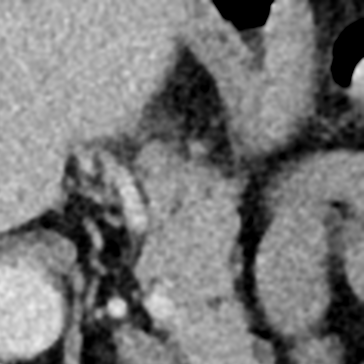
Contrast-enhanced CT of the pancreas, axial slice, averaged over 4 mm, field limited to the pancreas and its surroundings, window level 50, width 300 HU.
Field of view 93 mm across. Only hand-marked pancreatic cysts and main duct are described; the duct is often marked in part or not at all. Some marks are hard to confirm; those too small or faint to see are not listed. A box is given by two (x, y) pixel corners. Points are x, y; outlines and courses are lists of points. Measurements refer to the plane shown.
Description: A cystic lesion is seen in the pancreas; it measures about 7 by 6 mm here. Position of the cyst: (156, 112)-(179, 135).
IMPRESSION: Pancreatic cystic lesion.